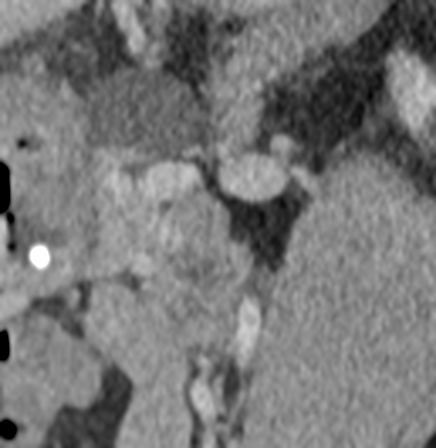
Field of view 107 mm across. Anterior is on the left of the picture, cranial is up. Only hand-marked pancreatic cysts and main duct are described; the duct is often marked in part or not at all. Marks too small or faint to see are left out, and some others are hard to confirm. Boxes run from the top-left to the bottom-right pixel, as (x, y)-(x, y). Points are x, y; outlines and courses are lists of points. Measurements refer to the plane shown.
Portal venous phase CT of the upper abdomen, sagittal reconstruction, field of view limited to the pancreatic region, soft-tissue window.
FINDINGS: There is a pancreatic cyst, measuring about 30 by 21 mm on this plane. It measures about 5 HU. Cyst: (88, 69)-(207, 154).
IMPRESSION: Pancreatic cyst, up to 30 mm.